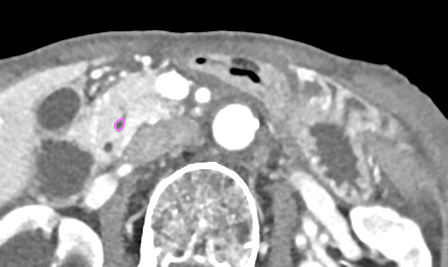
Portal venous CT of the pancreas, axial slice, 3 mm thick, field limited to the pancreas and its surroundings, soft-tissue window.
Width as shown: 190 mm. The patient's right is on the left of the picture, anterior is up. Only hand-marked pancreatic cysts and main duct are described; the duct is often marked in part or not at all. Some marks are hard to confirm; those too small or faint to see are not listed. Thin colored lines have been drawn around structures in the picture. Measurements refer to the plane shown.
{"outlines": "The structure outlined in pink is the main pancreatic duct.", "cysts": "No pancreatic cyst is seen on this slice.", "main duct": "The main duct crosses this plane, about 3 mm in diameter.", "impression": "Main duct up to about 3 mm wide where seen."}